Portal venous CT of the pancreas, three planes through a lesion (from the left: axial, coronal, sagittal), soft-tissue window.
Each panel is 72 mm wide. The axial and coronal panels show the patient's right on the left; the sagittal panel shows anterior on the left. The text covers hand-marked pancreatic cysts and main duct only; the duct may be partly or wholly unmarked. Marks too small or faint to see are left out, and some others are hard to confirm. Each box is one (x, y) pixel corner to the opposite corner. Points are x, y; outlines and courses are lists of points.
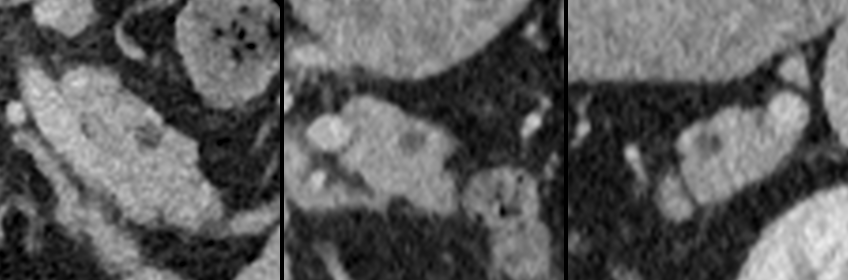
On this image: All three panels show a cyst in the pancreas. Here it spans about 7 mm from side to side, 8 mm from front to back and 9 mm from top to bottom. Its attenuation is about 0 HU. Cyst on the axial panel at (134, 121) to (162, 150). Position of the cyst on the coronal panel: (398, 122) to (426, 156). Cyst on the sagittal panel: (694, 125) to (724, 159).
Summary: Pancreatic cyst, up to 9 mm.